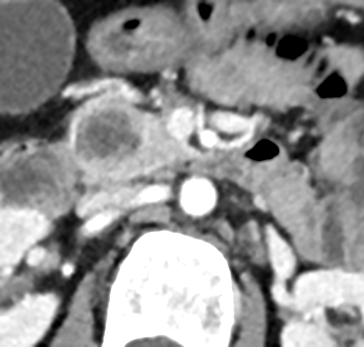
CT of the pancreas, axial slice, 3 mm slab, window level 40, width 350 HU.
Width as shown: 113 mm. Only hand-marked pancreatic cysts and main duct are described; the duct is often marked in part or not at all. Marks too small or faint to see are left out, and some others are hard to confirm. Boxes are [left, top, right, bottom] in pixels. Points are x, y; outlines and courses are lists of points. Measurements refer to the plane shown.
On this image: There is a pancreatic cyst, measuring about 1.9 x 1.5 cm on this slice. It measures about 30 HU, against about 125 HU in the tissue around it. Cyst: [77, 111, 138, 158].
Summary: Cyst in the pancreas.